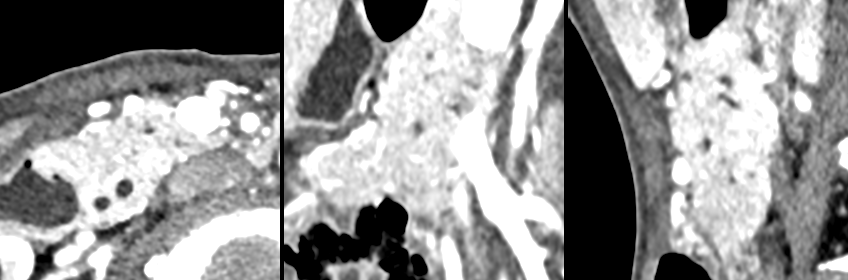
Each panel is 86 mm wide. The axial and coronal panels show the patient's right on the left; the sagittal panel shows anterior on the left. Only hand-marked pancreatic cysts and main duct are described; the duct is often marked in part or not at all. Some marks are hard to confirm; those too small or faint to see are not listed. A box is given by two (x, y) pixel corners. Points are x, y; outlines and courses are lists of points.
Contrast-enhanced CT of the pancreas, axial, coronal and sagittal images through one lesion, left to right, soft-tissue window.
- Lesion: The three planes cross in a pancreatic cystic lesion. On these planes it measures about 3 mm transverse, 3 mm anteroposterior and 5 mm craniocaudal.
- Main duct: The main duct can be seen on the axial and sagittal panels, 2 to 5 mm in diameter.
- Position: Cyst on the axial panel at (148, 129). Cyst on the coronal panel: (413, 121)-(422, 136). Position of the cyst on the sagittal panel: (701, 136)-(710, 152).
- Impression: Pancreatic cystic lesion, up to 5 mm.